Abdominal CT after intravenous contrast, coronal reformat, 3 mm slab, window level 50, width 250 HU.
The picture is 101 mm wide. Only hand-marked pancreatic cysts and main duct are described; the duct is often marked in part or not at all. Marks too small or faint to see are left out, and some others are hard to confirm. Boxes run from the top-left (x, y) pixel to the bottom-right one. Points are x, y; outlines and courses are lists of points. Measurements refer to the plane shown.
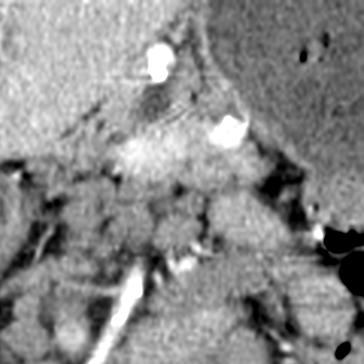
{"cysts": "A cystic lesion is seen in the pancreas; it measures about 13 x 8 mm here.", "measurements": "It measures about 15 HU.", "main duct": "The main duct crosses this plane, about 3 mm in diameter.", "position": "Cyst: (135, 83) to (169, 123). Position of the main duct: (212, 158).", "impression": "Pancreatic cystic lesion. Main pancreatic duct up to about 3 mm in this view."}